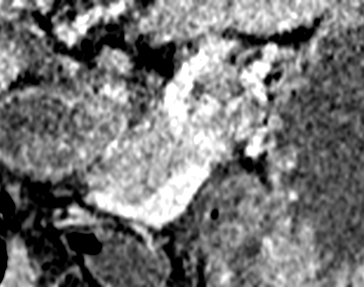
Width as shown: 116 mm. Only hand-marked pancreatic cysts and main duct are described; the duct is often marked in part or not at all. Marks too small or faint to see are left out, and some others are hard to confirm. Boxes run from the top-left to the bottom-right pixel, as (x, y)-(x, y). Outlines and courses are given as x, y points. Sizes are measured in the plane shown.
Portal venous phase CT of the upper abdomen, coronal reformatted image, field of view limited to the pancreatic region, soft-tissue window.
There is a pancreatic cyst, measuring about 4 mm on this plane. The main duct crosses this plane, about 2 mm in diameter. Position of the cyst: (147, 154). Main duct at (236, 113).